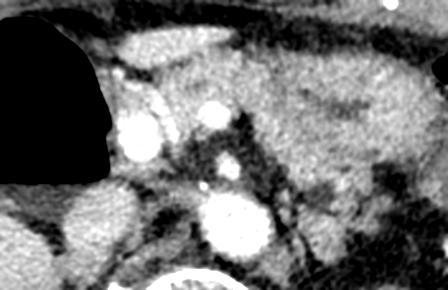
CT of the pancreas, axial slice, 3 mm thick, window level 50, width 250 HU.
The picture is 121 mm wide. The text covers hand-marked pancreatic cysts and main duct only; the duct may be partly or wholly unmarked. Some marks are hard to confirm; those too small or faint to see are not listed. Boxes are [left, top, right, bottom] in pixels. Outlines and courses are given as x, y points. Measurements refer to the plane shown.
- Cysts: Pancreatic cystic lesion, about 9 x 8 mm in this plane.
- Measurements: It measures about 0 HU, against about 85 HU in the tissue around it.
- Main duct: The main duct crosses this plane, about 2 mm in diameter.
- Position: Cyst: [305, 179, 337, 207]. Main duct: (197, 85).
- Impression: Cystic lesion in the pancreas. Main pancreatic duct up to about 2 mm in this view.